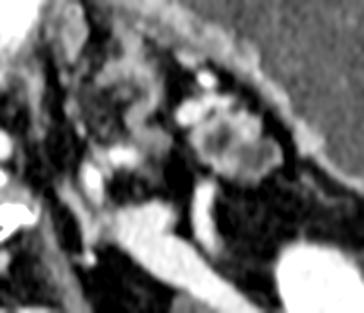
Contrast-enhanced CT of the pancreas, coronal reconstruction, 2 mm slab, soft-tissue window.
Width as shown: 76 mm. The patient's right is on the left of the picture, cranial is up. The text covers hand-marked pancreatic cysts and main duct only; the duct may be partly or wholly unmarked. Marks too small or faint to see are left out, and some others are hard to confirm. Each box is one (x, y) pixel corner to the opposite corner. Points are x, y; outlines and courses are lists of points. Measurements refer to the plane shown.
FINDINGS: There is a pancreatic cystic lesion, measuring about 12 by 6 mm on this plane. The main pancreatic duct is cut across, about 5 mm in caliber. Cyst at (236, 134) to (276, 178). Main duct at (216, 143).
Summary: Pancreatic cystic lesion, up to 12 mm. Main pancreatic duct up to about 5 mm in this view.